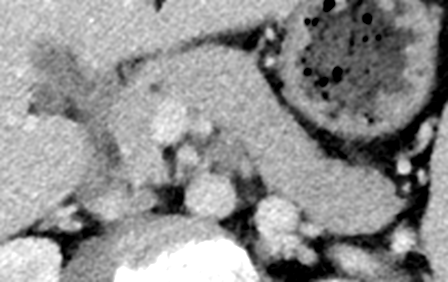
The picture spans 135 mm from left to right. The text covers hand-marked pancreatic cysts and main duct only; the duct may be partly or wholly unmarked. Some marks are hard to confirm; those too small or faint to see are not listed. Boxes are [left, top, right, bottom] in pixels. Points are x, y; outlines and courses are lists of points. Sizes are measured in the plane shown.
Contrast-enhanced CT of the pancreas, axial slice, 3 mm thick, soft-tissue window.
This slice does not pass through a cyst. The main duct crosses this plane, about 3 mm in diameter. Main duct: (154, 87).